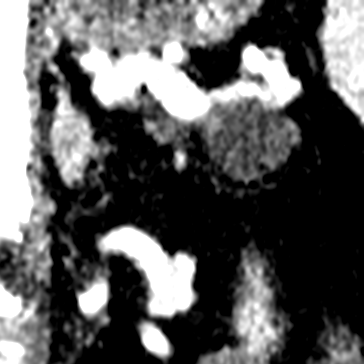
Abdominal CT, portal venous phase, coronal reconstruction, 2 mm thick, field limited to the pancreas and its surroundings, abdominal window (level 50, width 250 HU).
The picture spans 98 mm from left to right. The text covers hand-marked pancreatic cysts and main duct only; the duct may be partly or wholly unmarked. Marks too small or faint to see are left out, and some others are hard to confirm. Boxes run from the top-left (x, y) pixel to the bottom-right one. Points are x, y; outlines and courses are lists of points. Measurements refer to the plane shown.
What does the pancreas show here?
This plane shows a cyst in the pancreas, about 2.4 x 2.1 cm. It measures about 5 HU. Position of the cyst: (206, 99) to (295, 175).